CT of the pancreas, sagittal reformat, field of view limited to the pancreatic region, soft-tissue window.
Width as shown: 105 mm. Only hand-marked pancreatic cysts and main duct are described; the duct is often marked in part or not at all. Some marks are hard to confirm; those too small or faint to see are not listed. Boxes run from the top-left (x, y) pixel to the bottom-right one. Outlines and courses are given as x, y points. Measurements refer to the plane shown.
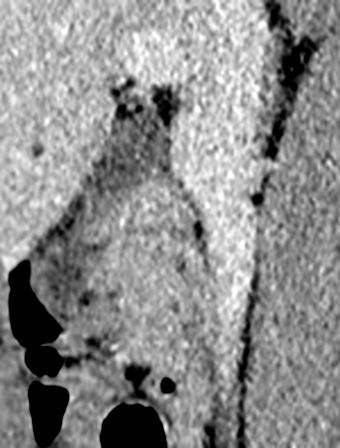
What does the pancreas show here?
A cyst is seen in the pancreas; it measures about 4 mm here. Cyst at (182, 266).